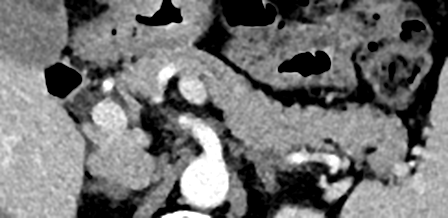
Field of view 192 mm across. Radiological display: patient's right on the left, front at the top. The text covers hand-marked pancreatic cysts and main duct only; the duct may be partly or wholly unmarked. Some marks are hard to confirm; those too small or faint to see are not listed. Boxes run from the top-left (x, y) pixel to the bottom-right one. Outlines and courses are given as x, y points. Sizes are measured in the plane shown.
CT of the pancreas, axial image, averaged over 3 mm, field limited to the pancreas and its surroundings, window level 60, width 250 HU.
Findings: This slice does not pass through a cyst. The main pancreatic duct is cut across, about 2 mm in diameter. Position of the main duct: (213, 71).
Conclusion: Main duct up to about 2 mm wide where seen.